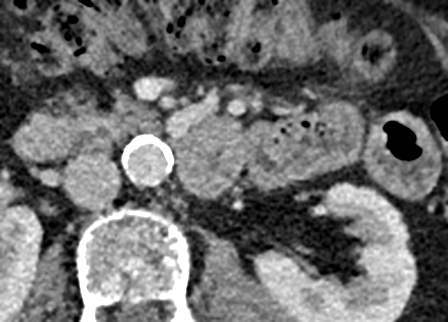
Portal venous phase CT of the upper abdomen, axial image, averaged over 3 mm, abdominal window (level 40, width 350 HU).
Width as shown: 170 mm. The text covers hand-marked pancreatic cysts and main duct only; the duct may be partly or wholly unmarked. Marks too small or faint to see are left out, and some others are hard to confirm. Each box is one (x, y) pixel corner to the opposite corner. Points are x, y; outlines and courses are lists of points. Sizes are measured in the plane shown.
FINDINGS: No pancreatic cyst is seen on this slice. The main duct crosses this plane, about 4 mm wide. Position of the main duct: (102, 132).
IMPRESSION: Main duct up to about 4 mm wide where seen.